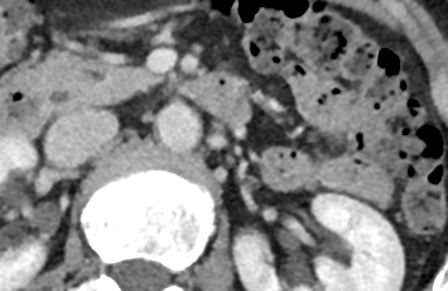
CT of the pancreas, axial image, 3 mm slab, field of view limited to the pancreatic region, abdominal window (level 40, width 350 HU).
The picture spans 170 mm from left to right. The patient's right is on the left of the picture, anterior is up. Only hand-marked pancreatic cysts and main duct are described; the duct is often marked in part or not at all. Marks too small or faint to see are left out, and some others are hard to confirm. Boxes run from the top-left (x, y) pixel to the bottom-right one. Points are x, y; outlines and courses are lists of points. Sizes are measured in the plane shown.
{"cysts": "This slice shows a cystic lesion in the pancreas, about 8 x 4 mm.", "position": "Cyst: (85, 69) to (103, 80).", "impression": "Pancreatic cystic lesion."}